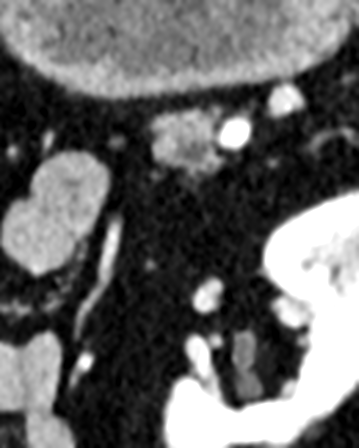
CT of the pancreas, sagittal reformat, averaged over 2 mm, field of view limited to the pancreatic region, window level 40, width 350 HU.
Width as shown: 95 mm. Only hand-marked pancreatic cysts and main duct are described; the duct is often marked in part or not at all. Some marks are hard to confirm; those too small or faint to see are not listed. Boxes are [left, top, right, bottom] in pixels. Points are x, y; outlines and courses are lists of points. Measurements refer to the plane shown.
- Cysts: A cystic lesion is seen in the pancreas; it measures about 8 by 7 mm here.
- Measurements: Its attenuation is about 10 HU; the surrounding tissue measures about 95 HU.
- Position: Position of the cyst: [176, 138, 205, 164].
- Impression: Pancreatic cystic lesion.